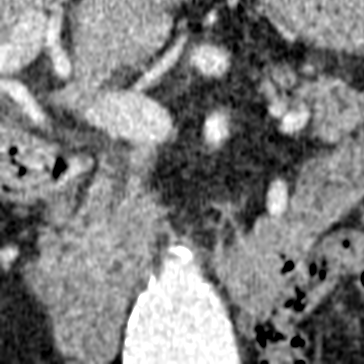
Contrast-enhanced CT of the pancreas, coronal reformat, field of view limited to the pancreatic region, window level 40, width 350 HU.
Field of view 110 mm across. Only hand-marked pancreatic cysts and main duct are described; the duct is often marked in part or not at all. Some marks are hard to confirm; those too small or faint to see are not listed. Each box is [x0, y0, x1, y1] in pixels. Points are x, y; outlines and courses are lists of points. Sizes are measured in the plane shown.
- Main duct: The main duct crosses this plane, about 3 mm wide.
- Position: Main duct: (341, 105).
- Impression: Main pancreatic duct up to about 3 mm in this view.